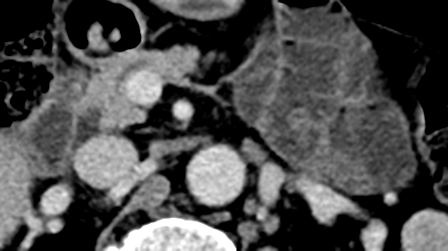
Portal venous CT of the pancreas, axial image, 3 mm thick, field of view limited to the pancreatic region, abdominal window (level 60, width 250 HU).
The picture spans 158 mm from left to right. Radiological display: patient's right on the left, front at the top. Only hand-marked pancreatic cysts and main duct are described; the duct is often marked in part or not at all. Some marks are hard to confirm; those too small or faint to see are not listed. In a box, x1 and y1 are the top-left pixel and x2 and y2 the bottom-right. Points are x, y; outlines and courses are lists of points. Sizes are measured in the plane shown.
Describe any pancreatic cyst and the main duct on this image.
No pancreatic cyst is seen on this slice. The main duct can be followed for about 12 mm on this slice, about 3 mm wide. Course of the main duct: 120,77 140,63.